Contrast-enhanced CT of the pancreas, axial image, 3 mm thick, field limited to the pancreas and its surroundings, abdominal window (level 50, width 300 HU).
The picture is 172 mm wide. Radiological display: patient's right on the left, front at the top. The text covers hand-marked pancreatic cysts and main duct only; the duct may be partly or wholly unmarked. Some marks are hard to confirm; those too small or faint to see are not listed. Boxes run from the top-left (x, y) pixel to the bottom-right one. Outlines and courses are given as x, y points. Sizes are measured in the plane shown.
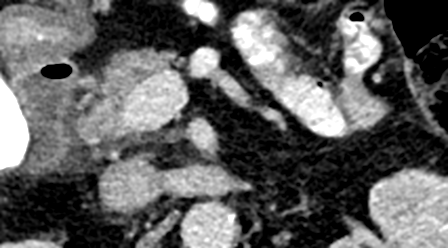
The main duct crosses this plane, about 3 mm in caliber. Position of the main duct: (137, 71).